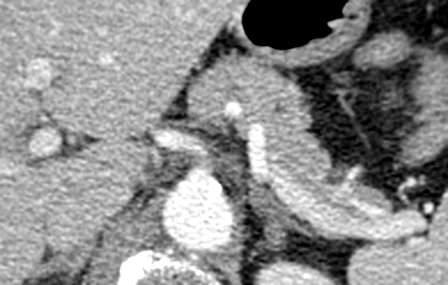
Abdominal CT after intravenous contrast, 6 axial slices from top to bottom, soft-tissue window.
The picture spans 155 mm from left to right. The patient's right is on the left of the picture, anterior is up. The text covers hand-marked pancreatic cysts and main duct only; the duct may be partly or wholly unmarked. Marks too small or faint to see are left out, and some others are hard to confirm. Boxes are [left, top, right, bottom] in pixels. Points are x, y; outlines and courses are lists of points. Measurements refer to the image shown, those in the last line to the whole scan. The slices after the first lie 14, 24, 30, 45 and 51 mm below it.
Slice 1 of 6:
Pancreatic cystic lesion, about 4 mm in this plane. Cyst: (279, 108).
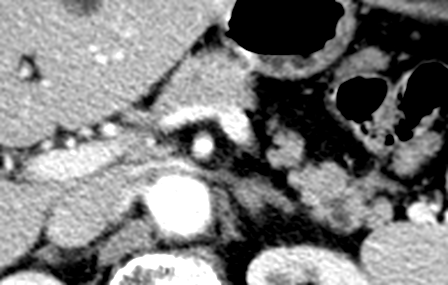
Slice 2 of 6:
This slice shows a cystic lesion in the pancreas, about 11 x 7 mm. Position of the cyst: [324, 196, 348, 226].
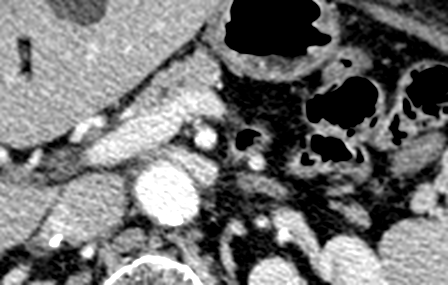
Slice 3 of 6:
This slice shows a cystic lesion in the pancreas, about 4 mm. Cyst at (165, 92).
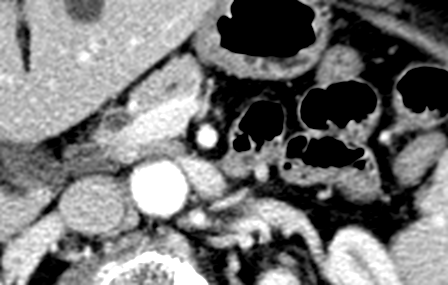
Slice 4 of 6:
This slice shows a cystic lesion in the pancreas, about 9 x 6 mm. Position of the cyst: [105, 114, 129, 130].
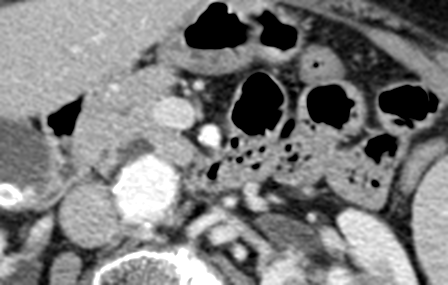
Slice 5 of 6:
There is a pancreatic cystic lesion, measuring about 12 by 6 mm on this slice. Position of the cyst: [120, 137, 153, 156].
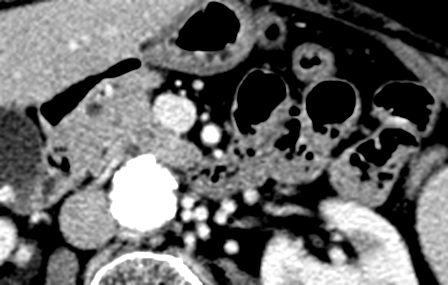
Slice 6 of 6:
This slice shows two cystic lesions in the pancreas. From left to right on the picture: The first measures about 6 x 5 mm. The second measures about 5 mm. Position of the first cyst: [85, 101, 101, 115]. Second cyst at [125, 145, 138, 154].
IMPRESSION: Six cystic lesions of the pancreas, the largest 14 mm.